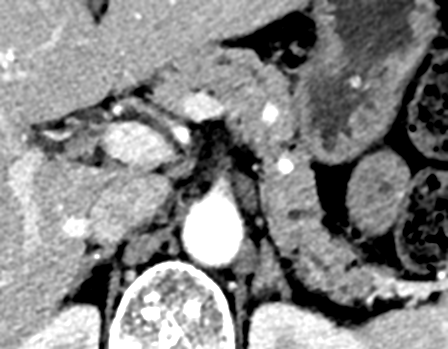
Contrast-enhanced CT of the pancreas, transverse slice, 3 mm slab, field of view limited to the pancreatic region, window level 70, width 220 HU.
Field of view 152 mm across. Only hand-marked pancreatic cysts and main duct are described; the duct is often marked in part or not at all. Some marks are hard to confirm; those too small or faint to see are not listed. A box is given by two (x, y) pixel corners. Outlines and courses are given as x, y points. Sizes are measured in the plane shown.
The main pancreatic duct meets this plane in three places, about 3 mm in caliber. First duct segment at (222, 60). Course of the second duct segment: (241, 65) (259, 80). Position of the third duct segment: (318, 262).